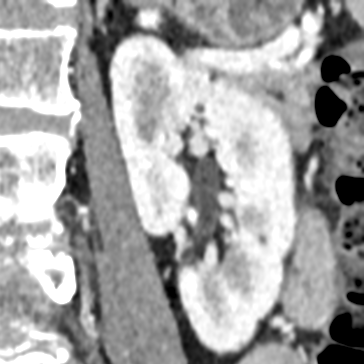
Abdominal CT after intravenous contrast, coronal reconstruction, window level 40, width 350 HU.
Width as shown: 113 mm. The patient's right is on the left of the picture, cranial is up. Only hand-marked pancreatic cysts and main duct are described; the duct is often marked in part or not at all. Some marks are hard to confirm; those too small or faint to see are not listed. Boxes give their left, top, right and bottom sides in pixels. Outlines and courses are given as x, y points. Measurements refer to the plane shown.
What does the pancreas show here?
There is a pancreatic cyst, measuring about 6 x 4 mm on this plane. Cyst at left=267, top=85, right=283, bottom=100.